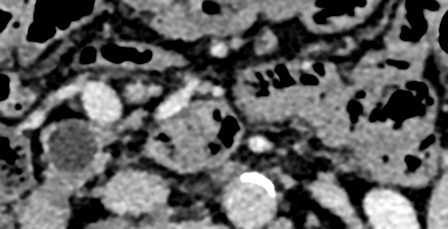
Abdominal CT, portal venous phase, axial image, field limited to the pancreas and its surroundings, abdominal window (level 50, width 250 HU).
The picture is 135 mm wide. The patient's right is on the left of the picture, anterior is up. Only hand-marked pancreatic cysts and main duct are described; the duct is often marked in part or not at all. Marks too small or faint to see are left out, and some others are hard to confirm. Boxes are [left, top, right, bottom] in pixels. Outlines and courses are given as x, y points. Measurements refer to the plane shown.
On this image: A cystic lesion is seen in the pancreas; it measures about 1.6 x 1.5 cm here. It measures about 5 HU. Outline of the cyst: 69,122 84,126 93,135 96,144 96,152 92,161 79,172 70,174 58,169 52,163 49,148 49,138 51,134 62,124.
Conclusion: Cystic lesion in the pancreas.